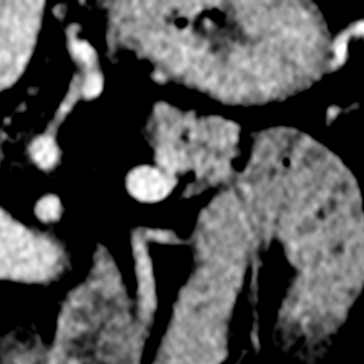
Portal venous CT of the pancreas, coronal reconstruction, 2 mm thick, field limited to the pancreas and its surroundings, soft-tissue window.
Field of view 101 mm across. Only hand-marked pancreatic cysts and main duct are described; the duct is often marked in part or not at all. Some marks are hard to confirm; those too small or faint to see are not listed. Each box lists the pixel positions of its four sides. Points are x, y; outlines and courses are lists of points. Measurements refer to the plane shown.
There is a pancreatic cyst, measuring about 4 mm on this plane. The distance from it to the main pancreatic duct is about 3 mm. The main duct crosses this plane, about 2 mm wide. Position of the cyst: (184, 135). Main duct at (202, 144).